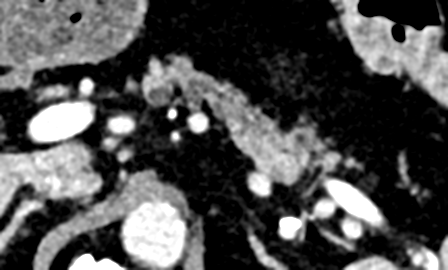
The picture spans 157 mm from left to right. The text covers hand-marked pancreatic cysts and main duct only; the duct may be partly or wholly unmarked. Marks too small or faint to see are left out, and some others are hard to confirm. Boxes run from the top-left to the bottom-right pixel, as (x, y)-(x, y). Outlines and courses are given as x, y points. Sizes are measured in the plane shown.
Portal venous CT of the pancreas, transverse slice, window level 50, width 300 HU.
{"cysts": "There are two pancreatic cystic lesions in view. They are listed from left to right on the picture. The first measures about 7 by 5 mm. The second measures about 7 by 6 mm.", "measurements": "The first lies about 8 mm from the main duct.", "main duct": "The main duct can be followed for about 14 mm on this slice, about 3 mm in caliber.", "position": "First cyst: (151, 88)-(170, 102). Second cyst: (361, 174)-(378, 190). The main duct runs through (192, 81) (220, 94).", "impression": "Two pancreatic cysts in this view. Main pancreatic duct up to about 3 mm in this view."}